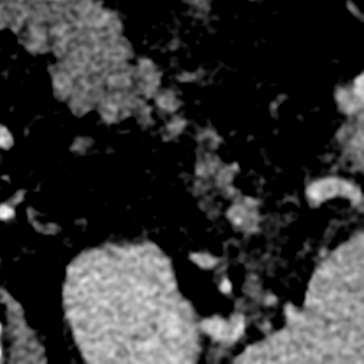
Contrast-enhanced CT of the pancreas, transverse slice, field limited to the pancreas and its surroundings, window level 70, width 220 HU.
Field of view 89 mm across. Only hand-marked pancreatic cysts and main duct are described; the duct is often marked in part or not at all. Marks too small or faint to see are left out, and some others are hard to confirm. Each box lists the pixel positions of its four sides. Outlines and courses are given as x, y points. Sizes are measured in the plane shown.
FINDINGS: This slice shows a cystic lesion in the pancreas, about 9 by 4 mm. Cyst at left=247, top=257, right=284, bottom=273.
Conclusion: Cystic lesion in the pancreas.